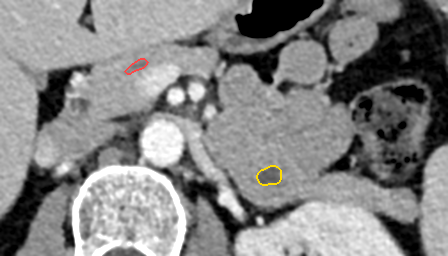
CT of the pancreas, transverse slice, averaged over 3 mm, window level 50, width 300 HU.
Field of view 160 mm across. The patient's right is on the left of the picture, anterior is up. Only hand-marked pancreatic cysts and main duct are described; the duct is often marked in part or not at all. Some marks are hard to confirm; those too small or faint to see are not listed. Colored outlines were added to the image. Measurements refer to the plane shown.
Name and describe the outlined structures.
The structure outlined in yellow is a cystic lesion of the pancreas. The structure outlined in red is the main pancreatic duct. A cyst is seen in the pancreas; it measures about 8 by 6 mm here. The main pancreatic duct runs in this plane for about 8 mm, about 3 mm in diameter.